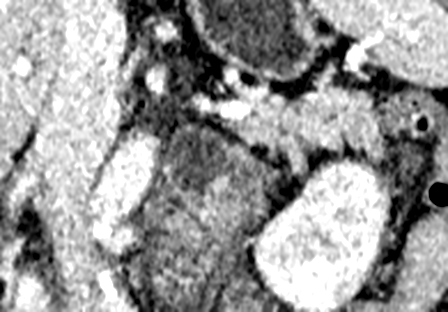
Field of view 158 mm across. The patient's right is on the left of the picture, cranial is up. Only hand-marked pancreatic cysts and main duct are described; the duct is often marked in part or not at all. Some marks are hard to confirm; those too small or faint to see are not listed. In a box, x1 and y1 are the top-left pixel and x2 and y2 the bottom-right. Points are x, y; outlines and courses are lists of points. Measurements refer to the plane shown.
Contrast-enhanced CT of the pancreas, coronal reformatted image, 2 mm thick, field of view limited to the pancreatic region, window level 50, width 250 HU.
Findings: This plane does not pass through a cyst. The main pancreatic duct meets this plane in two places, about 3 mm in caliber. First duct segment: (283, 132). Second duct segment at (333, 116).
IMPRESSION: Main duct up to about 3 mm wide where seen.